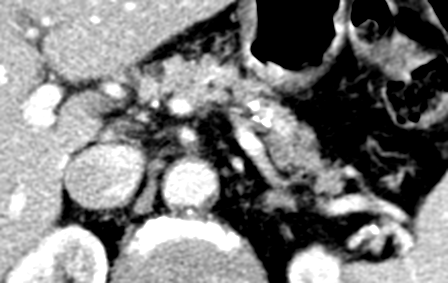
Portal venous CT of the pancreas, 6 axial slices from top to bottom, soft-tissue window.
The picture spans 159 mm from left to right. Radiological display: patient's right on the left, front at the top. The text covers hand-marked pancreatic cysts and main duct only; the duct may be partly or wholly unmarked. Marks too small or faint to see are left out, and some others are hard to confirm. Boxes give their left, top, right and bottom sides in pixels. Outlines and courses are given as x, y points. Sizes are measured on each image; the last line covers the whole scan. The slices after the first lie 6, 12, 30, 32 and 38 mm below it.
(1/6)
A cystic lesion is seen in the pancreas; it measures about 6 by 5 mm here. Cyst: left=149, top=61, right=164, bottom=76.
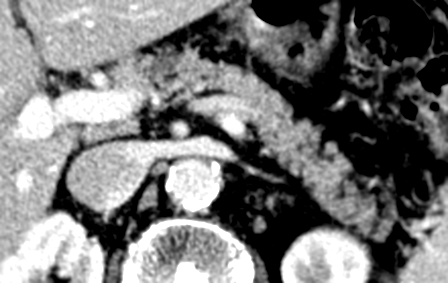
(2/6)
There is a pancreatic cystic lesion, measuring about 8 x 7 mm on this slice. The main duct is cut in two separate segments on this slice, about 2 mm wide. Position of the cyst: left=152, top=56, right=172, bottom=73. First duct segment at (203, 77). Second duct segment: (299, 147).
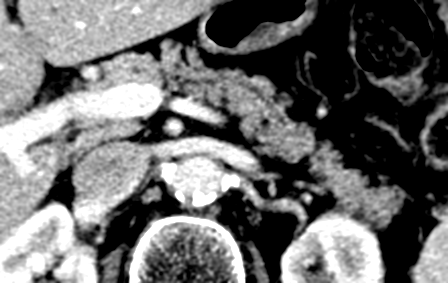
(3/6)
No pancreatic cyst is seen on this slice. The main duct is cut in two separate segments on this slice, about 3 mm in caliber. Position of the first duct segment: (136, 70). Course of the second duct segment: (241, 83) (260, 95) (281, 120).
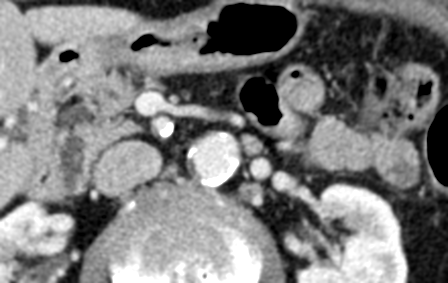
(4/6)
There are two pancreatic cystic lesions in view. They are listed from left to right, the upper first where one lies above another. The first measures about 11 x 5 mm. The second measures about 16 x 7 mm. The second measures about 10 HU, against about 90 HU in the tissue around it. First cyst: left=61, top=106, right=90, bottom=122. Second cyst: left=60, top=139, right=80, bottom=183.
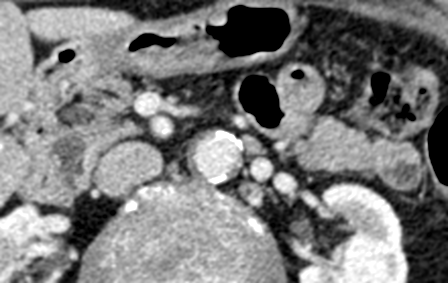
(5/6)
Two pancreatic cystic lesions are seen on this slice. From left to right on the picture: The first measures about 1.6 x 1.0 cm. The second measures about 11 x 6 mm. First cyst at left=54, top=137, right=80, bottom=182. Second cyst at left=61, top=107, right=90, bottom=122.
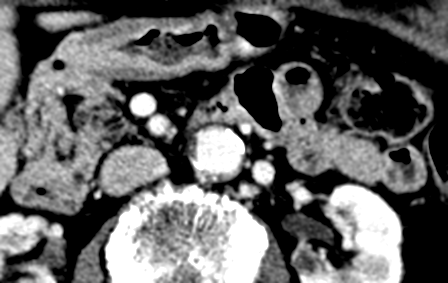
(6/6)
There is a pancreatic cystic lesion, measuring about 4 mm on this slice. Cyst at (77, 119).
Summary: Three pancreatic cysts; the largest measures up to 18 mm. Main pancreatic duct up to about 3 mm.